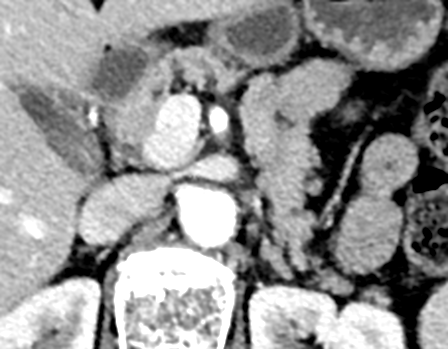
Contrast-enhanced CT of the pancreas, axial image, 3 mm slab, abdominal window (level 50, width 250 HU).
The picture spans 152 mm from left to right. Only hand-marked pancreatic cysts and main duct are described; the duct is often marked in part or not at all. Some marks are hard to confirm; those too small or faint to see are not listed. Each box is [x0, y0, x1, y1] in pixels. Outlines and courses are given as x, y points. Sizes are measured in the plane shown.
This slice does not pass through a cyst. The main pancreatic duct is cut across, about 3 mm in caliber. Position of the main duct: (157, 92).